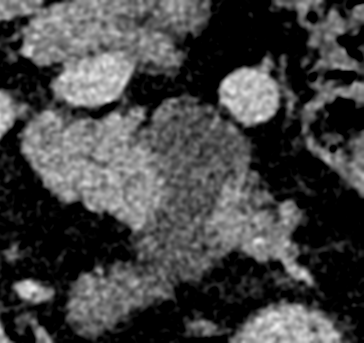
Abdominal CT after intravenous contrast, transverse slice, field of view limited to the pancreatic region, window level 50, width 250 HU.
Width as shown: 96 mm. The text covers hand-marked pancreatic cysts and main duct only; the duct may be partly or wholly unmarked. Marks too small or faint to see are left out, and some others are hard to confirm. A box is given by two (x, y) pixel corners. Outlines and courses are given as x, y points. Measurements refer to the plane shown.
There is a pancreatic cyst, measuring about 49 x 29 mm on this slice. Its attenuation is about 10 HU. The edge of the cyst runs through (171, 99) (193, 99) (211, 105) (241, 134) (250, 149) (246, 168) (223, 188) (210, 219) (220, 242) (219, 257) (195, 280) (167, 279) (149, 261) (141, 257) (137, 250) (137, 232) (158, 207) (166, 192) (162, 180) (150, 165) (149, 155) (141, 143) (141, 136) (155, 112) (164, 102).